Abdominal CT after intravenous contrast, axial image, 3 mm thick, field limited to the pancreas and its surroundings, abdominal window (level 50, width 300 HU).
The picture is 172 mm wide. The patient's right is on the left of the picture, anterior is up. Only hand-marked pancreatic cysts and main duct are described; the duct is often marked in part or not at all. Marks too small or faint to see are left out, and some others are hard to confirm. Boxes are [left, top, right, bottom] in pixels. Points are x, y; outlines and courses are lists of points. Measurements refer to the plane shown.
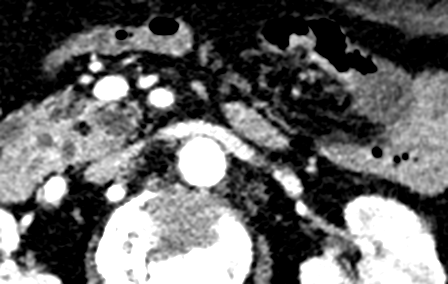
Findings: There is a pancreatic cystic lesion, measuring about 14 by 9 mm on this slice. It measures about 15 HU, against about 85 HU in the tissue around it. Outline of the cyst: 100,108 105,110 111,108 119,109 129,120 128,129 123,133 112,132 98,119 97,111.
Impression: Pancreatic cystic lesion, up to 14 mm.